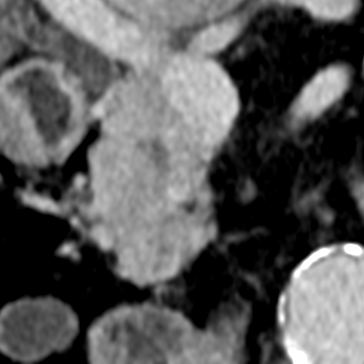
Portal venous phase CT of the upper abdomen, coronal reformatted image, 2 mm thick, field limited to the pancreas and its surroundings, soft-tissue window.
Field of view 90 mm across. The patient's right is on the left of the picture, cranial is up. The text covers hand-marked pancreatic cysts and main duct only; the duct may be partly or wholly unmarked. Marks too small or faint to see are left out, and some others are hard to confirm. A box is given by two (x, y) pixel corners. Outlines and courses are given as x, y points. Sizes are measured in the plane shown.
This plane shows a cyst in the pancreas, about 7 x 3 mm. The main duct crosses this plane, about 2 mm in diameter. Cyst at (152, 140)-(166, 166). Position of the main duct: (141, 143).